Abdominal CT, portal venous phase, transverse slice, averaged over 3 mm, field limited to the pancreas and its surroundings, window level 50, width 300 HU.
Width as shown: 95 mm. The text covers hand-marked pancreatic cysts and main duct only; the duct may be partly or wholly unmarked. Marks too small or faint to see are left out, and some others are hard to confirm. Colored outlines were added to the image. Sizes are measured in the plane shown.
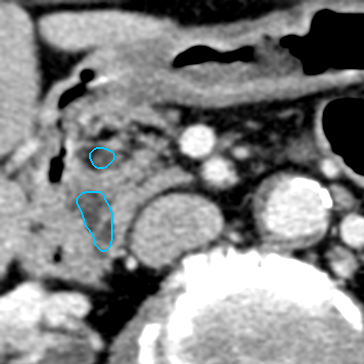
- Outlines: The structures outlined in blue are cystic lesions of the pancreas.
- Cysts: This slice shows two cysts in the pancreas. They are listed from left to right, the upper first where one lies above another. The first is about 6 x 5 mm. The second is about 16 by 7 mm.
- Measurements: The second measures about 20 HU.
- Impression: Two pancreatic cysts in this view.